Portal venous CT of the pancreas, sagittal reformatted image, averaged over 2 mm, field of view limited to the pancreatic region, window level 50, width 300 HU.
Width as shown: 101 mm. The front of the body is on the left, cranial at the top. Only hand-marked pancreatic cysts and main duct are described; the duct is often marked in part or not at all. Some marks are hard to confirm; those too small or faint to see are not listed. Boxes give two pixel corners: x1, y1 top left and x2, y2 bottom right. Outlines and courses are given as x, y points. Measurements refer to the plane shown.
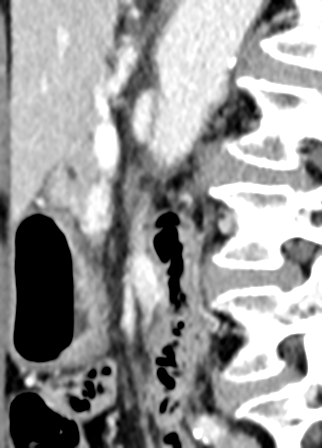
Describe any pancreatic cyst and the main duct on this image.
This plane does not pass through a cyst. The main duct crosses this plane, about 3 mm in caliber. Main duct at (71, 173).